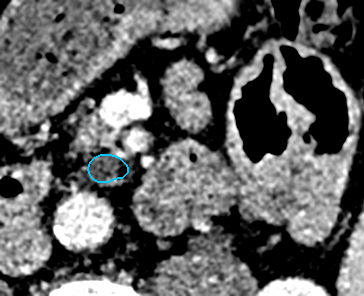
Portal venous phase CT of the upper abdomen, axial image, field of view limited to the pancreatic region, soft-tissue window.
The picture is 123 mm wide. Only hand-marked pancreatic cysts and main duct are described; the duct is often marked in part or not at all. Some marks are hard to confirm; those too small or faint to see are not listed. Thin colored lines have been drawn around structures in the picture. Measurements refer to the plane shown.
- Outlines: The blue outline marks a pancreatic cyst.
- Cysts: Pancreatic cyst, about 13 by 8 mm in this plane.
- Measurements: It measures about 15 HU.
- Impression: 13 mm cyst in the pancreas.